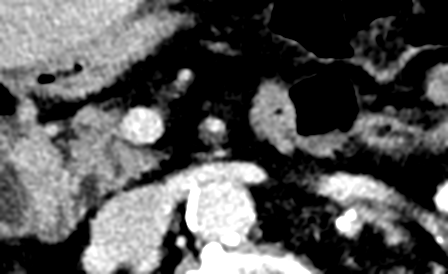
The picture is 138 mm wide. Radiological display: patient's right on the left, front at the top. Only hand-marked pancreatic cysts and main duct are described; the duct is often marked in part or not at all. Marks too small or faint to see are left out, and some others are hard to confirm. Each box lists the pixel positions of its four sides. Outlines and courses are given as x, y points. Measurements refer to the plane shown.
CT of the pancreas, transverse slice, 3 mm thick, soft-tissue window.
Findings: This slice does not pass through a cyst. The main pancreatic duct runs in this plane for about 13 mm, about 3 mm in caliber. The main duct runs through (113, 138) (117, 171).
IMPRESSION: Main pancreatic duct up to about 3 mm in this view.